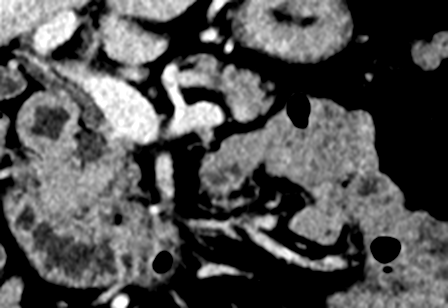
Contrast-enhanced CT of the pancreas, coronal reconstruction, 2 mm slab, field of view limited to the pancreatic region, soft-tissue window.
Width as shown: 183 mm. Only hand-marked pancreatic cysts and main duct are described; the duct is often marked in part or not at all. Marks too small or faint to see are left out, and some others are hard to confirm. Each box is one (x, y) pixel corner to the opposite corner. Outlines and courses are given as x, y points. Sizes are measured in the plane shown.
Findings: There is a pancreatic cyst, measuring about 15 x 13 mm on this plane. Its attenuation is about 20 HU; the surrounding tissue measures about 85 HU. The main duct crosses this plane, about 3 mm in diameter. The edge of the cyst runs through 93,130 102,132 107,136 111,153 105,160 85,163 80,158 76,150 80,143 84,141 88,137 89,133. Main duct: (126, 167).
Impression: Cyst in the pancreas. Main pancreatic duct up to about 3 mm in this view.